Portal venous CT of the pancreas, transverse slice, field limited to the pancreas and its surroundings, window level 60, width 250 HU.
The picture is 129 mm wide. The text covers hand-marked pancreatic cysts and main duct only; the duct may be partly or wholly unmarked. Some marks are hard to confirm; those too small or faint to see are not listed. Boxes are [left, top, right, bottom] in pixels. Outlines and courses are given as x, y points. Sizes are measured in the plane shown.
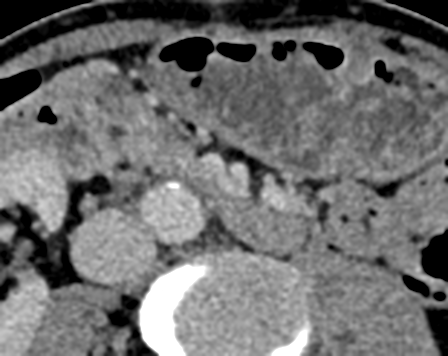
A cyst is seen in the pancreas; it measures about 4 mm here. Cyst at (116, 132).